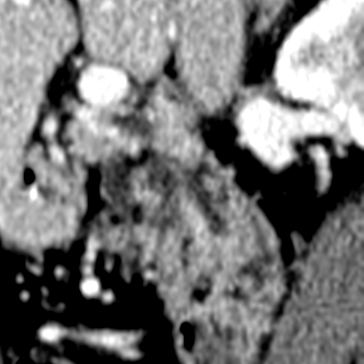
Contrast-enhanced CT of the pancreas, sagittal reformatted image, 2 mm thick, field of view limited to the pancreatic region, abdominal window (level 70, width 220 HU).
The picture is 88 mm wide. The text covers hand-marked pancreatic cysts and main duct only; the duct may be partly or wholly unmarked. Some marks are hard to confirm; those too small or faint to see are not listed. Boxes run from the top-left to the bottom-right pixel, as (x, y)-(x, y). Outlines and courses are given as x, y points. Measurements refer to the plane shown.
Two pancreatic cysts are seen on this plane. They are listed from left to right on the picture. The first is about 13 by 5 mm. The second is about 17 x 9 mm. The second measures about 25 HU, against about 70 HU in the tissue around it. First cyst at (103, 164)-(132, 217). Position of the second cyst: (152, 162)-(219, 202).